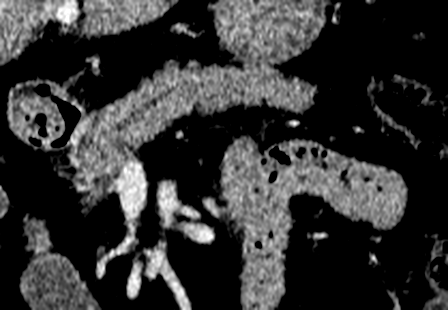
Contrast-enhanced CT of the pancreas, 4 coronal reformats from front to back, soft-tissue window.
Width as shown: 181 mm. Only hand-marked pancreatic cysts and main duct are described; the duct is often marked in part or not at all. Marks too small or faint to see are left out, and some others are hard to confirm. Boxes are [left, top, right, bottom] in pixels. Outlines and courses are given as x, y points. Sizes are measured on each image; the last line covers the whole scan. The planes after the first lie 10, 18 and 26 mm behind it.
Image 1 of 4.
This plane does not pass through a cyst. The main duct can be followed for about 30 mm on this plane, about 3 mm in diameter. Course of the main duct: 119,127 135,114 153,102 170,90.
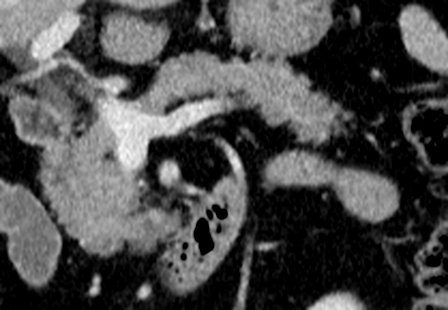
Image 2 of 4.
Pancreatic cyst, about 7 by 6 mm in this plane. Position of the cyst: [101, 149, 116, 163].
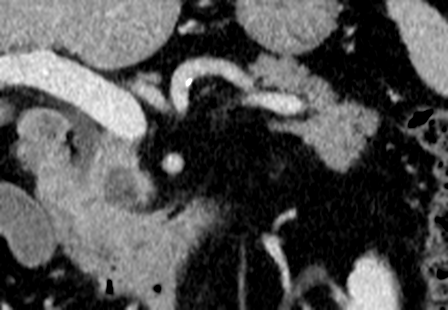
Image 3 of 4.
A cyst is seen in the pancreas; it measures about 2.0 x 1.4 cm here. It measures about 30 HU. Outline of the cyst: 109,167 121,167 131,171 132,180 136,185 136,194 140,201 140,205 132,211 129,212 121,211 115,206 105,201 103,194 104,193 103,184 106,179.
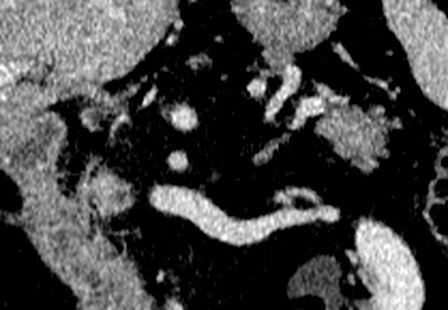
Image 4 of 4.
A cyst is seen in the pancreas; it measures about 5 mm here. Cyst at [115, 190, 126, 200].
Impression: Two pancreatic cysts; the largest measures up to 21 mm. The main duct measures up to about 3 mm.